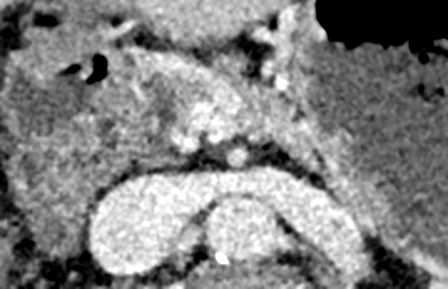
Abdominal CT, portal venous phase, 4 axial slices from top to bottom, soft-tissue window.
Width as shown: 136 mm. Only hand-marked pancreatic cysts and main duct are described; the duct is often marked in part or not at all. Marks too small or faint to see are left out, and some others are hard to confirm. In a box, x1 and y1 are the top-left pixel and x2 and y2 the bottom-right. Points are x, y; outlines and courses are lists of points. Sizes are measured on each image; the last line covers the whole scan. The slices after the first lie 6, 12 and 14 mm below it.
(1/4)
The main pancreatic duct is cut across, about 2 mm in caliber. Main duct at (264, 106).
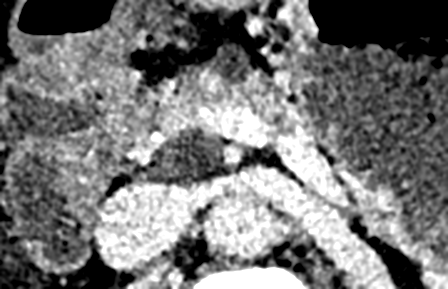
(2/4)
Two pancreatic cysts are seen on this slice. They are listed from left to right on the picture. The first is about 22 x 16 mm. The second is about 14 by 11 mm. First cyst: x1=157 y1=127 x2=222 y2=184. Second cyst at x1=210 y1=41 x2=249 y2=84.
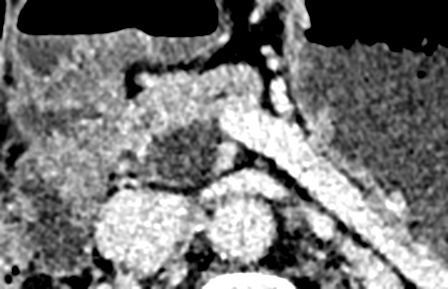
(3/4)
Two pancreatic cysts are seen on this slice. From left to right on the picture: The first measures about 3 mm. The second measures about 24 by 18 mm. The main duct crosses this plane, about 3 mm in caliber. First cyst: (169, 105). Second cyst: x1=147 y1=120 x2=219 y2=182. Position of the main duct: (222, 93).
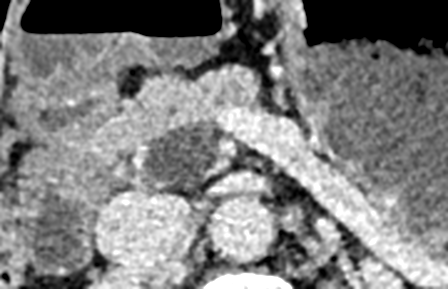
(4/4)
There is a pancreatic cyst, measuring about 25 by 17 mm on this slice. Its attenuation is about 5 HU; the surrounding tissue measures about 105 HU. Cyst: x1=144 y1=121 x2=217 y2=184.
Summary: Largest pancreatic cyst up to 38 mm. The main duct measures up to about 3 mm.